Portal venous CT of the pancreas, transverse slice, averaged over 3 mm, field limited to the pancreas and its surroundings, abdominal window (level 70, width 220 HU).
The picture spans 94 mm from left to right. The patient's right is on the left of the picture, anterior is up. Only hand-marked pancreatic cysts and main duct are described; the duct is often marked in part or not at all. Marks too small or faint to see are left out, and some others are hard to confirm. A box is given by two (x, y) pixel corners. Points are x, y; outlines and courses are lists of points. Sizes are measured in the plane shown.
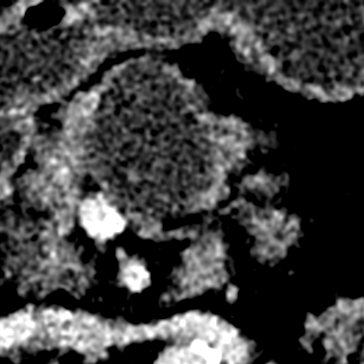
There is a pancreatic cystic lesion, measuring about 42 by 31 mm on this slice. Its attenuation is about 5 HU. Position of the cyst: (85, 61)-(212, 220).